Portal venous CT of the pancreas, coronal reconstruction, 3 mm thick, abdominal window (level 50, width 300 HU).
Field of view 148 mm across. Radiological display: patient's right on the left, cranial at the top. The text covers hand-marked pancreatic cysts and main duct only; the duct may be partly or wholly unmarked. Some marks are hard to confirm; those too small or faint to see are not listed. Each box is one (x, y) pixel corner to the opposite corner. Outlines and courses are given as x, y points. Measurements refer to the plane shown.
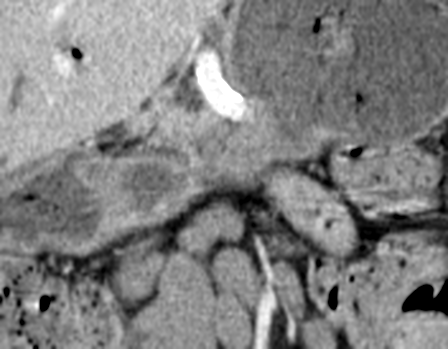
Pancreatic cystic lesion, about 12 by 9 mm in this plane. Its attenuation is about 20 HU; the surrounding tissue measures about 105 HU. Cyst at (174, 76) to (202, 111).